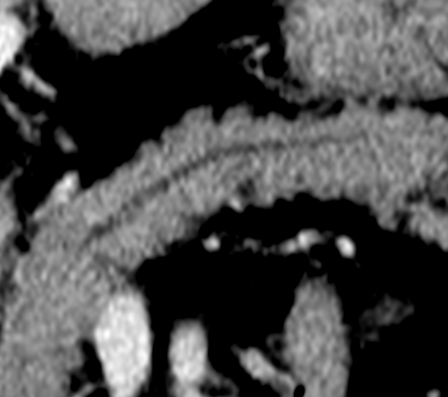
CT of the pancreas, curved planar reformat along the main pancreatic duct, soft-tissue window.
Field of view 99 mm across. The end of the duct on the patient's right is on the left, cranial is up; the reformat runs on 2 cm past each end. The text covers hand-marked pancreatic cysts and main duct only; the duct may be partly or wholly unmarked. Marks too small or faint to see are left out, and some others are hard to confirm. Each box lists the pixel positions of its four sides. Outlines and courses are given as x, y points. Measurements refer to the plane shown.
- Main duct: The main pancreatic duct can be followed for about 45 mm in one stretch, and four shorter segments are also cut; it is about 3 mm in diameter.
- Position: Course of the first duct segment: (88, 240) (120, 217) (150, 192) (182, 171) (214, 152) (253, 148). Second duct segment at (276, 145). Third duct segment: (293, 143). Position of the fourth duct segment: (313, 144). Fifth duct segment at (329, 138).
- Impression: Main duct up to about 3 mm wide where seen.